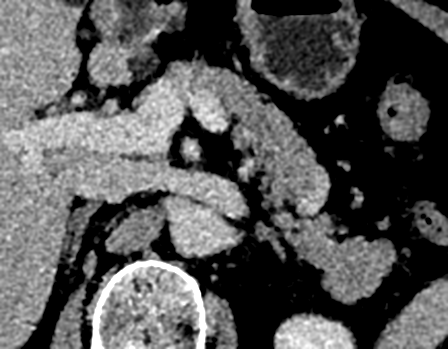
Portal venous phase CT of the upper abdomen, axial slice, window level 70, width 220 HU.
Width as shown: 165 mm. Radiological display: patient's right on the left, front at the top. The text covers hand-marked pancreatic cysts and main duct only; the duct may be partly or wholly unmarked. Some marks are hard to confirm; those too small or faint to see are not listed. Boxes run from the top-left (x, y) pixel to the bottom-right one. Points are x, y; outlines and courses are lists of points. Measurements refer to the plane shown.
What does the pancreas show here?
The main duct crosses this plane, about 2 mm in caliber. Main duct at (261, 117).